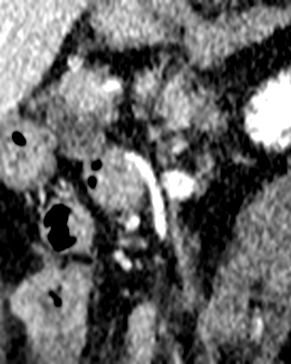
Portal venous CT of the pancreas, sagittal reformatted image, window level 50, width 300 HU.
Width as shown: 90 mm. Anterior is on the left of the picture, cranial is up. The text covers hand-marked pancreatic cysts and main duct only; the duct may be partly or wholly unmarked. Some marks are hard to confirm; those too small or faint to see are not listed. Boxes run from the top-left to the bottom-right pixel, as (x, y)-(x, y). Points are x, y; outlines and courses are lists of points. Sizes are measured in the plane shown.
This plane shows a cystic lesion in the pancreas, about 20 by 16 mm. It measures about 25 HU. The edge of the cyst runs through (56, 97) (62, 98) (65, 101) (66, 109) (70, 113) (82, 114) (96, 112) (103, 117) (105, 127) (101, 136) (95, 142) (93, 150) (68, 153) (56, 140) (54, 134) (56, 121) (50, 113) (51, 100).